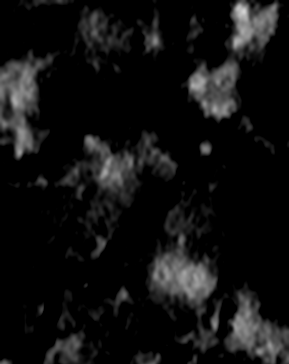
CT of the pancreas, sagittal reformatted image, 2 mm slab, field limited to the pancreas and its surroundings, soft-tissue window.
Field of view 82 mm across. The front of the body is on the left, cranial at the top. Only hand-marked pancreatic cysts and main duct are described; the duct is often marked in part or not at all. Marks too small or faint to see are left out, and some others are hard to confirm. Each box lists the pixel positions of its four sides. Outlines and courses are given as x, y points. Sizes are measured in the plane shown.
{"cysts": "There is a pancreatic cystic lesion, measuring about 13 by 8 mm on this plane.", "position": "Cyst: left=206, top=71, right=241, bottom=105.", "impression": "Cystic lesion in the pancreas."}